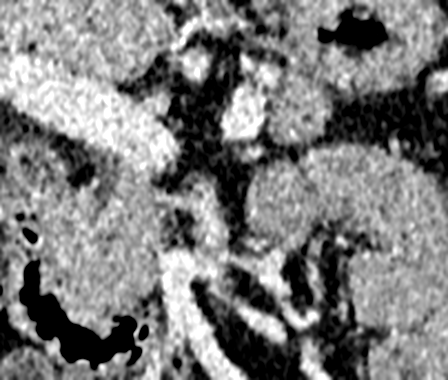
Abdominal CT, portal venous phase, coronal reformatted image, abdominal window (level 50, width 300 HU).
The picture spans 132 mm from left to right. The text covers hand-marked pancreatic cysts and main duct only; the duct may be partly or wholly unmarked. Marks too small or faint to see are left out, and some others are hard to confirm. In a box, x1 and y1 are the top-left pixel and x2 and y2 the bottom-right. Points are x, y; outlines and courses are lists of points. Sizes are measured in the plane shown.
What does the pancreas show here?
There is a pancreatic cystic lesion, measuring about 3 mm on this plane. Cyst at (305, 118).